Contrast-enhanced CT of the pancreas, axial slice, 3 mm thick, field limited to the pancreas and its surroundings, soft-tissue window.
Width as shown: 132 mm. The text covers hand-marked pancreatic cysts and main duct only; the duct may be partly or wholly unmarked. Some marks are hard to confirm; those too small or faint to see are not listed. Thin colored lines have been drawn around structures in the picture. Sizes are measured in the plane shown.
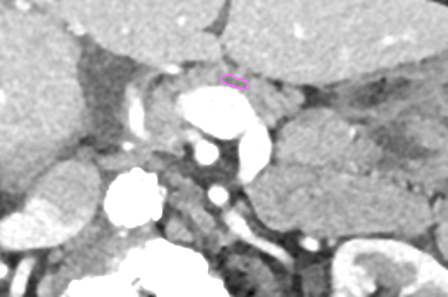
FINDINGS: The structure outlined in pink is the main pancreatic duct. No pancreatic cyst is seen on this slice. The main duct crosses this plane, about 3 mm in caliber.
Impression: Main duct up to about 3 mm wide where seen.